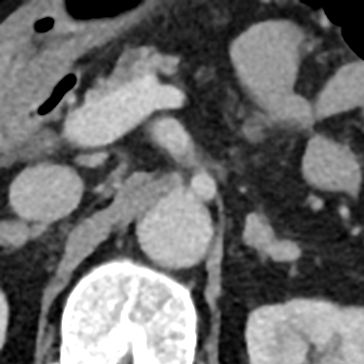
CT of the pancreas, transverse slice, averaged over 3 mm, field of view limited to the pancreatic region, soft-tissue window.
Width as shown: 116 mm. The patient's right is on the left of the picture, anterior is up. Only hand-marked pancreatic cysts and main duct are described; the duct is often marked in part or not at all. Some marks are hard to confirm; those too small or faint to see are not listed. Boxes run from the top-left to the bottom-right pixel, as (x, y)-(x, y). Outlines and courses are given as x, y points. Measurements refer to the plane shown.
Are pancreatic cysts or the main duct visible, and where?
A cystic lesion is seen in the pancreas; it measures about 8 by 5 mm here. The main pancreatic duct is cut across, about 2 mm in diameter. Cyst: (118, 48)-(140, 69). Main duct: (125, 76).